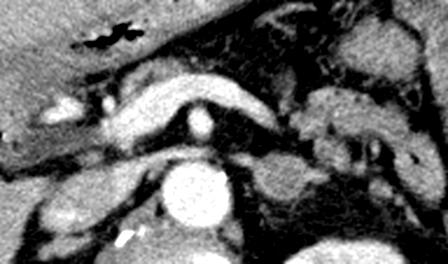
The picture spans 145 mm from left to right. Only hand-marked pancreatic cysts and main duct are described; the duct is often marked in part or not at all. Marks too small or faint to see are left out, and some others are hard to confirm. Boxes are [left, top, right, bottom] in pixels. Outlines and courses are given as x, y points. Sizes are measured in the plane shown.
CT of the pancreas, axial slice, 3 mm slab, field limited to the pancreas and its surroundings, soft-tissue window.
On this image: The main pancreatic duct is cut across, about 5 mm wide. Position of the main duct: (149, 79).
Impression: Main pancreatic duct up to about 5 mm in this view.